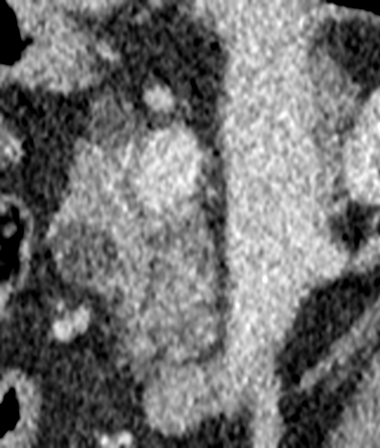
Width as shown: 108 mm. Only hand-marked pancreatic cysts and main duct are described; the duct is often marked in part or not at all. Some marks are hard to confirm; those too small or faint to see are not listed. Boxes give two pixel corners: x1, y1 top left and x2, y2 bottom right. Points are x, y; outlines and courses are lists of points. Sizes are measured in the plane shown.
Contrast-enhanced CT of the pancreas, sagittal reformatted image, field limited to the pancreas and its surroundings, abdominal window (level 40, width 350 HU).
Six cystic areas are seen in the pancreas on this plane. They are listed from left to right, the upper first where one lies above another. The first measures about 2.3 x 1.6 cm. The second measures about 1.6 x 1.2 cm. The third is about 11 x 9 mm. The fourth measures about 7 x 4 mm. The fifth measures about 3 mm. The sixth measures about 6 by 3 mm. The third, fifth and sixth are parts of one lesion that join on other planes. The third and fourth lie within 3 mm of each other; together they span about 17 x 11 mm. The attenuation of the first is about 10 HU. The attenuation of the second is about 0 HU. Outline of the first area: 77,222 83,222 91,228 103,228 107,230 117,250 122,265 121,270 85,281 73,278 66,273 61,266 62,255 48,245 48,240 57,232 60,224. Outline of the second area: 105,101 112,101 123,107 123,115 128,126 135,132 134,136 125,144 117,147 108,155 104,154 92,136 96,124 93,113. The edge of the third area runs through 154,254 157,255 161,263 169,267 168,276 173,283 171,288 163,281 160,281 157,282 150,291 147,291 144,276 148,269 149,261. Position of the fourth area: x1=147 y1=234 x2=171 y2=247. Position of the fifth area: (153, 332). Position of the sixth area: x1=178 y1=333 x2=198 y2=344.